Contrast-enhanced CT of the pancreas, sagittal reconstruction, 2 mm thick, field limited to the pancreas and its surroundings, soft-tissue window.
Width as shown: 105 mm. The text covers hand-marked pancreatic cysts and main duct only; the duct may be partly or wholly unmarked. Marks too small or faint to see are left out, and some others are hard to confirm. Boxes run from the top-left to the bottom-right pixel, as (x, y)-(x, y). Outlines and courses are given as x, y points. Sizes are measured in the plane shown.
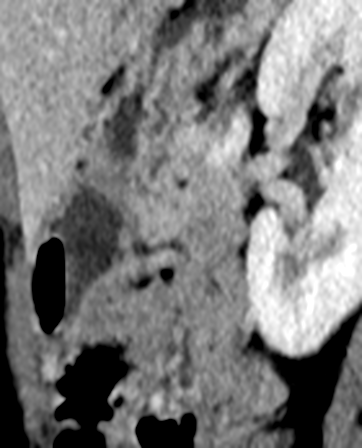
On this image: The main pancreatic duct is cut across, about 3 mm in diameter. Position of the main duct: (181, 183).
Impression: Main duct up to about 3 mm wide where seen.